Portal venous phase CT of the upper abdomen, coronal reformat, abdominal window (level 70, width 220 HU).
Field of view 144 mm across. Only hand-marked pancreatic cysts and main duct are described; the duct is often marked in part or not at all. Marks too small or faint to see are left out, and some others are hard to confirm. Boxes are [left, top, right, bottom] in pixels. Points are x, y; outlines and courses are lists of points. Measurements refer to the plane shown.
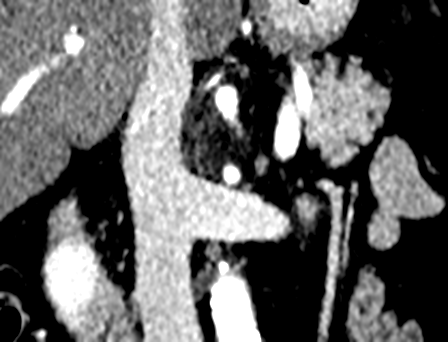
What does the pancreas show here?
There is a pancreatic cystic lesion, measuring about 4 mm on this plane. Cyst at (370, 115).